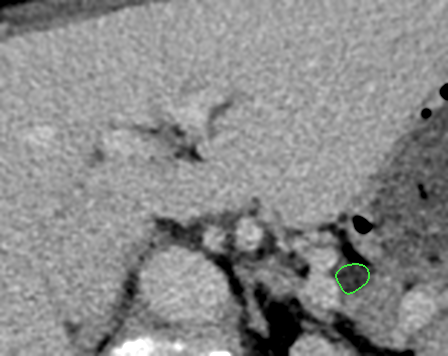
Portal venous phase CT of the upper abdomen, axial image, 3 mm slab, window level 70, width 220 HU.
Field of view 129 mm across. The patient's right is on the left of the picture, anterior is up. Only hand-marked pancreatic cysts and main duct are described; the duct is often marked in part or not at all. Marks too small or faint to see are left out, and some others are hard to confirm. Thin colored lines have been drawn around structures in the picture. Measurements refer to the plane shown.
The structure outlined in green is a cystic lesion of the pancreas. This slice shows a cyst in the pancreas, about 9 x 8 mm. It measures about 5 HU.